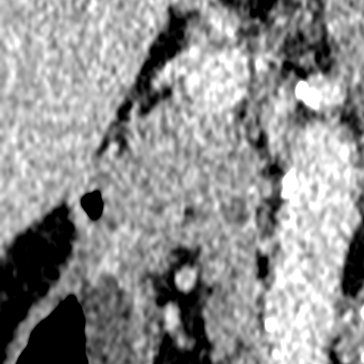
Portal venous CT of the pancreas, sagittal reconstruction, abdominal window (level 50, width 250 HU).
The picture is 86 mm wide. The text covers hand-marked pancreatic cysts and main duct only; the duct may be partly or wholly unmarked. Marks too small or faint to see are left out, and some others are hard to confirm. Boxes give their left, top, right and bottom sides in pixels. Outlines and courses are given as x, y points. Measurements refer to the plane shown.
FINDINGS: There is a pancreatic cystic lesion, measuring about 4 mm on this plane. It lies about 9 mm from the main duct. The main pancreatic duct is cut across, about 4 mm wide. Position of the cyst: (189, 211). Position of the main duct: (242, 217).
IMPRESSION: 4 mm cystic lesion in the pancreas. Main duct up to about 4 mm wide where seen.